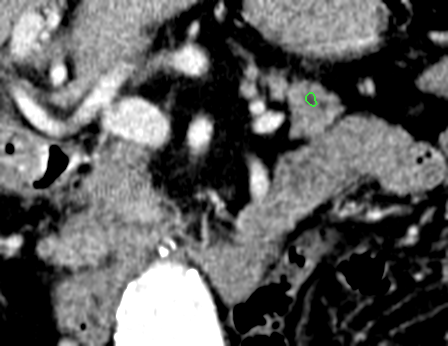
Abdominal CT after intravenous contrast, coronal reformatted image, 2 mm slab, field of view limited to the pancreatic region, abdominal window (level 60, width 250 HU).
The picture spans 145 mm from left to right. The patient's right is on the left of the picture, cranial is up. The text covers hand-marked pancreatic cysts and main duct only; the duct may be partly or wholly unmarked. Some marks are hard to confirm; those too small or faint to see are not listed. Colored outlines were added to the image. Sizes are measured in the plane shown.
The structure outlined in green is the main pancreatic duct. The main pancreatic duct is cut across, about 3 mm wide.